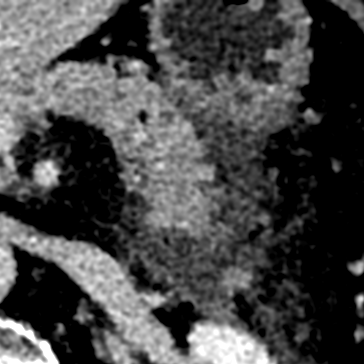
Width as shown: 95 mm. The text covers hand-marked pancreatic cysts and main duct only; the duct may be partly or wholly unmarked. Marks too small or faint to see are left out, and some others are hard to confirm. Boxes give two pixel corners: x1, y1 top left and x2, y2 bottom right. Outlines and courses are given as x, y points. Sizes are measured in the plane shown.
Abdominal CT after intravenous contrast, transverse slice, field of view limited to the pancreatic region, abdominal window (level 70, width 220 HU).
This slice shows a cyst in the pancreas, about 4 mm. The main duct crosses this plane, about 3 mm wide. Position of the cyst: (143, 114). Main duct: (25, 92).